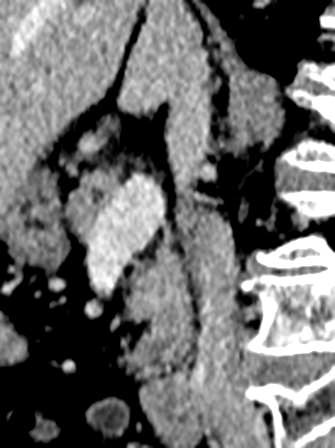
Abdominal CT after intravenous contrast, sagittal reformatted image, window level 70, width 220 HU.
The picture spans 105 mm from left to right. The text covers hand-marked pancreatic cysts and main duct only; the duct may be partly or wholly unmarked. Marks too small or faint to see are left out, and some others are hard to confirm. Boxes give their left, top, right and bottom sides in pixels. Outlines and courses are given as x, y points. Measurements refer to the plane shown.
- Main duct: The main pancreatic duct is cut across, about 4 mm in caliber.
- Position: Main duct: (97, 196).
- Impression: Main duct up to about 4 mm wide where seen.